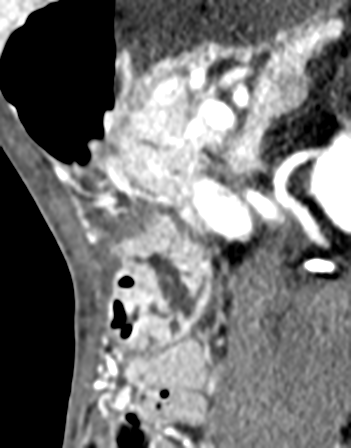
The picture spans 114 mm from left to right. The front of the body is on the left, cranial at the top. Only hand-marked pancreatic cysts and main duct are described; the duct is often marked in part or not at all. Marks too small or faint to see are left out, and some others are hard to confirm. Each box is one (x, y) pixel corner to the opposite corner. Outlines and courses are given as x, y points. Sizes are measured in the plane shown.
Abdominal CT after intravenous contrast, sagittal reformatted image, 2 mm thick, field of view limited to the pancreatic region, window level 70, width 220 HU.
Findings: This plane does not pass through a cyst. The main duct can be followed for about 7 mm on this plane, about 2 mm in diameter. The main duct runs through 147,143 156,146.
Conclusion: Main pancreatic duct up to about 2 mm in this view.